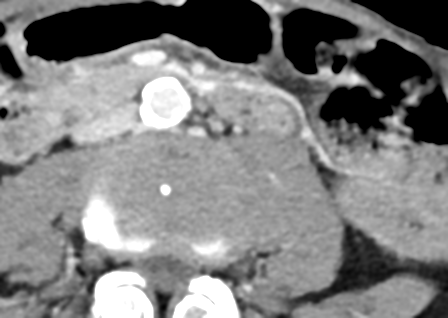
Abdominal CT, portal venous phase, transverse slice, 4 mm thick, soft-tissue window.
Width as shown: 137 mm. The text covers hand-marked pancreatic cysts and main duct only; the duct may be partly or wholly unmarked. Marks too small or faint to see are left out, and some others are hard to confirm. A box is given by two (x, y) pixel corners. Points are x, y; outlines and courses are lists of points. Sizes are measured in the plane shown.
{"cysts": "No pancreatic cyst is seen on this slice.", "main duct": "The main duct crosses this plane, about 3 mm in caliber.", "position": "Main duct at (71, 118).", "impression": "Main duct up to about 3 mm wide where seen."}